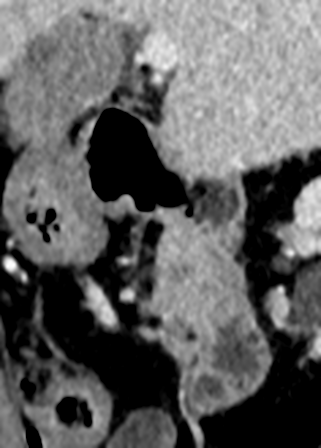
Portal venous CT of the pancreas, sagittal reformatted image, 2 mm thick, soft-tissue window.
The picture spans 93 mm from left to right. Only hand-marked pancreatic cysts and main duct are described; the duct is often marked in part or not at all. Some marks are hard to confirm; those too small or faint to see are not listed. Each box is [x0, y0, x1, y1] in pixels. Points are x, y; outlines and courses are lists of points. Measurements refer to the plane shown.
On this image: Pancreatic cyst, about 8 by 5 mm in this plane. Cyst: [170, 261, 192, 283].
Conclusion: Pancreatic cyst.